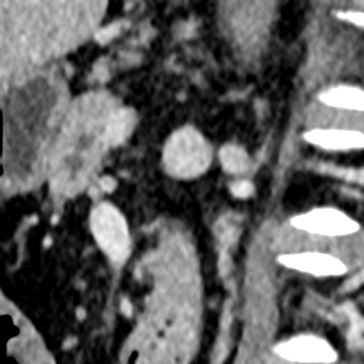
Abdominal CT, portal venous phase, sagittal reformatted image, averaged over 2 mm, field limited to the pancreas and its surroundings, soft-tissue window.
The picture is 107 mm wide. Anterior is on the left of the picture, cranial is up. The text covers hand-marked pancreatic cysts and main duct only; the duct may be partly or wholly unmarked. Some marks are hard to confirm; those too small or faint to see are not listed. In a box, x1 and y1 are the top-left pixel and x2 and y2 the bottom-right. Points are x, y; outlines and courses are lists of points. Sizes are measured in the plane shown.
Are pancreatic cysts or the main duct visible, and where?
Pancreatic cyst, about 7 x 5 mm in this plane. The main pancreatic duct is cut across, about 4 mm wide. Cyst: x1=65 y1=153 x2=82 y2=176. Position of the main duct: (84, 142).